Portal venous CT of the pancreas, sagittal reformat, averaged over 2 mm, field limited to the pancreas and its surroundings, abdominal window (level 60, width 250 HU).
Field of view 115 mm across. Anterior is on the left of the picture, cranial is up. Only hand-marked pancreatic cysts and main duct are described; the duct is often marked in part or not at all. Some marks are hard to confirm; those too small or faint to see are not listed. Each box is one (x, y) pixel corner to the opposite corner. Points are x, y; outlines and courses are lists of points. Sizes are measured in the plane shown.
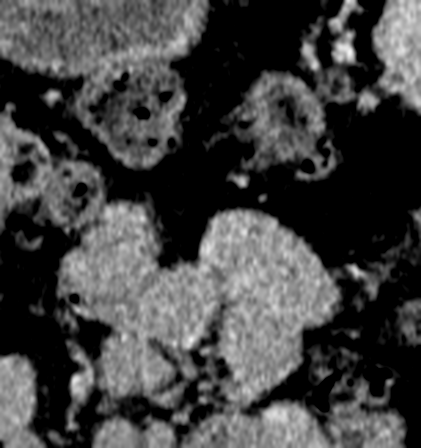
FINDINGS: There is a pancreatic cystic lesion, measuring about 10 x 5 mm on this plane. Outline of the cyst: 334,76 348,78 349,84 347,89 335,95 318,94 314,86 315,78.
Impression: Cystic lesion in the pancreas.